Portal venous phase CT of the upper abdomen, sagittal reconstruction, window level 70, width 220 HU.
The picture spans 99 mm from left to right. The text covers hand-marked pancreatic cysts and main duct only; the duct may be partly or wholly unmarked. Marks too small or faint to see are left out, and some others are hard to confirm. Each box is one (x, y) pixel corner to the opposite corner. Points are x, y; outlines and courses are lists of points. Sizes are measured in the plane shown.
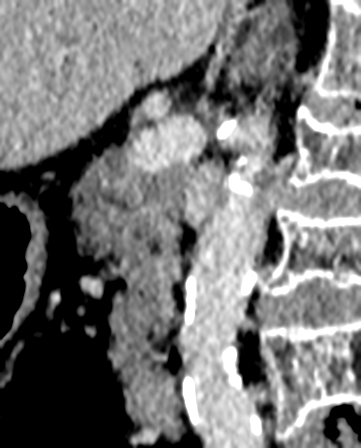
The main duct is cut in three separate segments on this plane, about 3 mm in caliber. Course of the first duct segment: 108,197 124,206. Second duct segment at (139, 233). Position of the third duct segment: (154, 248).